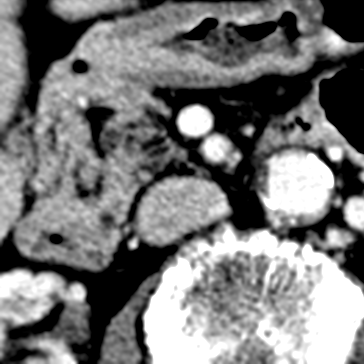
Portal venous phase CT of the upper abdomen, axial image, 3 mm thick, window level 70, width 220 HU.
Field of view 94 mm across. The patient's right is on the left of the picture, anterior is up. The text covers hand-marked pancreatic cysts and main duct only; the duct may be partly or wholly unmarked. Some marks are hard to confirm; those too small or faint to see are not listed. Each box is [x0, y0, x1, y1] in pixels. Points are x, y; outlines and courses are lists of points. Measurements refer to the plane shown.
{"cysts": "A cyst is seen in the pancreas; it measures about 4 mm here.", "position": "Position of the cyst: (105, 141).", "impression": "Cyst in the pancreas."}